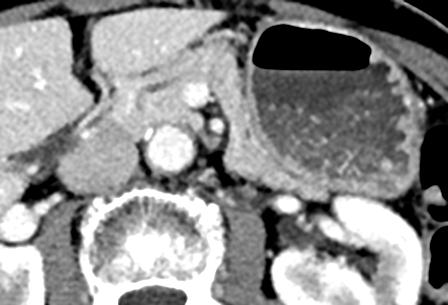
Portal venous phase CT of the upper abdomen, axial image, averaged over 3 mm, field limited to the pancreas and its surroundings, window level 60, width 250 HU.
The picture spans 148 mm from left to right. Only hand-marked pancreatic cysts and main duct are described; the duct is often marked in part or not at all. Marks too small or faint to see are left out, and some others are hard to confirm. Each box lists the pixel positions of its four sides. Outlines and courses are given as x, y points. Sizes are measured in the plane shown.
On this image: No pancreatic cyst is seen on this slice. The main duct crosses this plane, about 3 mm in caliber. Main duct at (157, 86).
Impression: Main duct up to about 3 mm wide where seen.